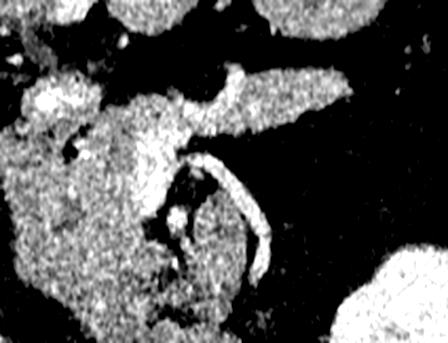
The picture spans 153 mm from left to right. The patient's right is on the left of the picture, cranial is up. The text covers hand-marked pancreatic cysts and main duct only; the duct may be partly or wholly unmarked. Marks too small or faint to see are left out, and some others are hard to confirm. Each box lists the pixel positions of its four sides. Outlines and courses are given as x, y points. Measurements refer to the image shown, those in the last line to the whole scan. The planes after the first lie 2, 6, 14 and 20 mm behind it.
CT of the pancreas, 5 coronal reformats from front to back, soft-tissue window.
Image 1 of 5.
Three cystic areas are seen in the pancreas on this plane. They are listed from left to right, the upper first where one lies above another. The first measures about 6 by 4 mm. The second is about 5 mm. The third measures about 4 mm. The first and second belong to a single lesion that the plane cuts more than once. First area: left=62, top=199, right=78, bottom=210. Position of the second area: left=59, top=219, right=73, bottom=228. Third area at (113, 147).
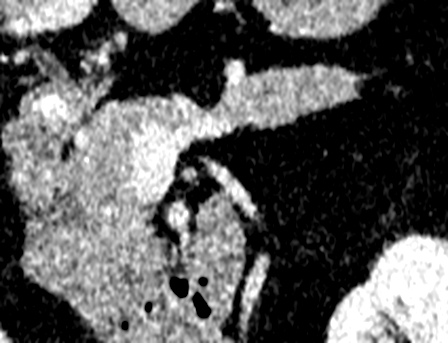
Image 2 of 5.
This plane shows a cystic lesion in the pancreas, about 13 by 10 mm. Outline of the cyst: (61, 195) (70, 196) (79, 200) (82, 206) (81, 218) (75, 228) (59, 228) (56, 225) (56, 222) (64, 216) (64, 212) (57, 203) (58, 198).
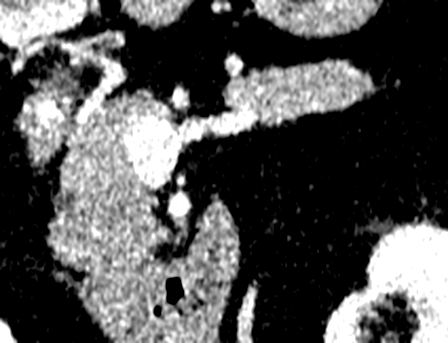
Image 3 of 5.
Pancreatic cystic lesion, about 7 x 4 mm in this plane. Cyst: left=57, top=199, right=76, bottom=209.
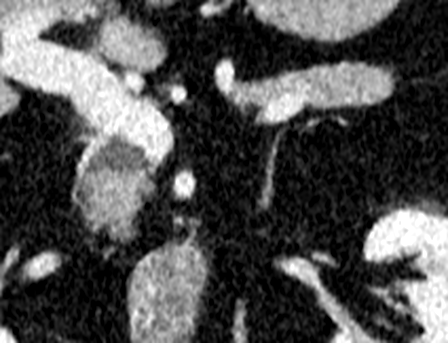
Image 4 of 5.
There is a pancreatic cystic lesion, measuring about 19 by 12 mm on this plane. Outline of the cyst: (117, 136) (123, 139) (130, 146) (139, 147) (143, 150) (146, 159) (145, 169) (134, 173) (121, 175) (107, 167) (96, 166) (92, 164) (101, 148).
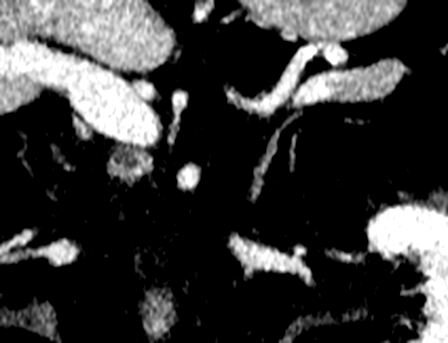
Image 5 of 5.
This plane shows a cystic lesion in the pancreas, about 11 by 6 mm. Outline of the cyst: (110, 151) (131, 152) (137, 157) (137, 163) (135, 166) (127, 170) (123, 165) (108, 158) (107, 154).
Summary: Three pancreatic cysts; the largest measures up to 22 mm.